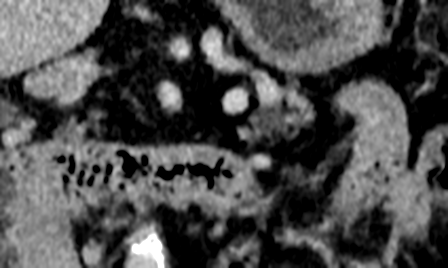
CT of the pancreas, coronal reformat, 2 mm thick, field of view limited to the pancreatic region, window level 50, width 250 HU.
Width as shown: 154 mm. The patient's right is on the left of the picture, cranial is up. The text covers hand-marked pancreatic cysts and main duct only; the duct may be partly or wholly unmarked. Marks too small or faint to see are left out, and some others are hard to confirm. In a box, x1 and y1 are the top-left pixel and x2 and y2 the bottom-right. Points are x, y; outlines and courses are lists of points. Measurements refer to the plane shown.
- Cysts: This plane shows a cystic lesion in the pancreas, about 13 by 9 mm.
- Measurements: It measures about 0 HU.
- Position: Cyst: x1=253 y1=106 x2=283 y2=143.
- Impression: Pancreatic cystic lesion, up to 13 mm.